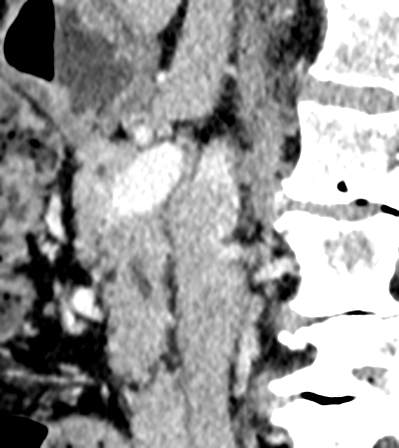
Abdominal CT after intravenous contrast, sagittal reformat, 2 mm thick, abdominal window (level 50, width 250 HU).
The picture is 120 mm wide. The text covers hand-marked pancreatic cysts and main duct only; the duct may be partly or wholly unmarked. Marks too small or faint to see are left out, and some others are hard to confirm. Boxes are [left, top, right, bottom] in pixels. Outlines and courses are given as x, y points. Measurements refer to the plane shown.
Findings: The main duct crosses this plane, about 3 mm in caliber. Position of the main duct: (101, 169).
Conclusion: Main duct up to about 3 mm wide where seen.